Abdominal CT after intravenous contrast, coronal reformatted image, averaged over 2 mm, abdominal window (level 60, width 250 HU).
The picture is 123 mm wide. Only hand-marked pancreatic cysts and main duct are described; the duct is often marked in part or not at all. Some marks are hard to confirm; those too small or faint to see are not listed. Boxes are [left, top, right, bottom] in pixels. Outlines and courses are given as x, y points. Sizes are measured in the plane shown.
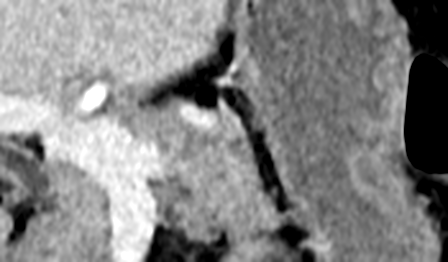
FINDINGS: No pancreatic cyst is seen on this plane. The main pancreatic duct is cut across, about 2 mm in diameter. Main duct: (222, 174).
Summary: Main pancreatic duct up to about 2 mm in this view.